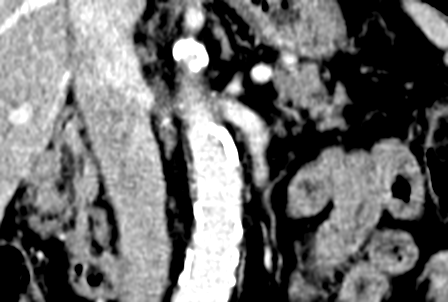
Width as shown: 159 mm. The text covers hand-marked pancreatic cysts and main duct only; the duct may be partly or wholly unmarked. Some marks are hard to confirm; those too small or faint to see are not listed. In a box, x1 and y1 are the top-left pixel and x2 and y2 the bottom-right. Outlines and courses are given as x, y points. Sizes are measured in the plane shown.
CT of the pancreas, coronal reconstruction, 2 mm thick, field of view limited to the pancreatic region, abdominal window (level 70, width 220 HU).
On this image: Pancreatic cyst, about 10 by 8 mm in this plane. It measures about 15 HU. Cyst at x1=60 y1=155 x2=81 y2=183.
Conclusion: Pancreatic cyst.